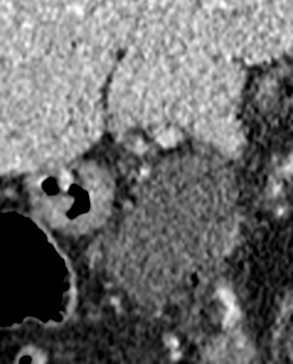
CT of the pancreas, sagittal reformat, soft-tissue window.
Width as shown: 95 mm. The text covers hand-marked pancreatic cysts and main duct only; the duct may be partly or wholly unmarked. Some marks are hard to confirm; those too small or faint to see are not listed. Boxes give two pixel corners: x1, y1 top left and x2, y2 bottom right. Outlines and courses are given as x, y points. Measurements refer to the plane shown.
- Cysts: This plane shows a cyst in the pancreas, about 52 x 31 mm.
- Measurements: Its attenuation is about 0 HU.
- Position: Cyst at x1=106 y1=159 x2=236 y2=304.
- Impression: 52 mm cyst in the pancreas.